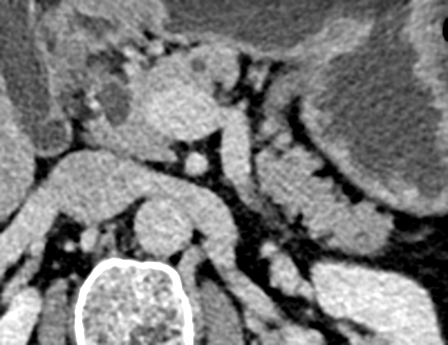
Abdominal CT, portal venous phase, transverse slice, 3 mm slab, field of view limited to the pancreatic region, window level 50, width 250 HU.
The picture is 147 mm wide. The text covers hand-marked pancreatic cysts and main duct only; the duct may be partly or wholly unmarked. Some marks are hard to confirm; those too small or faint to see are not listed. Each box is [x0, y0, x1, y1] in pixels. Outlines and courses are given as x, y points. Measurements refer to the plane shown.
No pancreatic cyst is seen on this slice. The main duct crosses this plane, about 4 mm in caliber. Main duct: (197, 65).